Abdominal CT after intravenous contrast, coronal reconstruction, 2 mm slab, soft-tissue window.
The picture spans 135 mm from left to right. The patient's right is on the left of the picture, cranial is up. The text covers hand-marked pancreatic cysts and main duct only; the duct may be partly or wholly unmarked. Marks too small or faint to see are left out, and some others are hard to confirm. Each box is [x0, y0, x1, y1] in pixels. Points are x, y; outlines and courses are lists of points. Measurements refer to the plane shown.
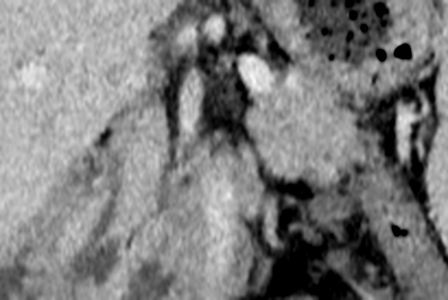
Pancreatic cyst, about 1.9 x 1.2 cm in this plane. It measures about 25 HU. Cyst: [68, 239, 118, 285].